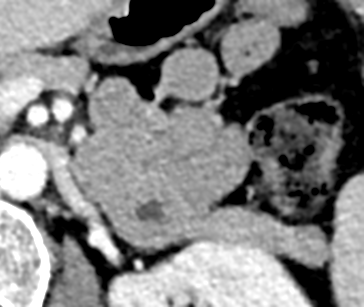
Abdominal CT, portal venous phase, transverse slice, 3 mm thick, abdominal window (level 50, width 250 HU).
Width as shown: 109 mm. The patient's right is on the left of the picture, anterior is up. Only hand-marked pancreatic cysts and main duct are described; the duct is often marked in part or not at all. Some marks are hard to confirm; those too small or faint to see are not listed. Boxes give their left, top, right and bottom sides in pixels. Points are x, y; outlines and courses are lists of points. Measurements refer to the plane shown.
Pancreatic cystic lesion, about 8 x 6 mm in this plane. Cyst: left=136, top=200, right=162, bottom=220.